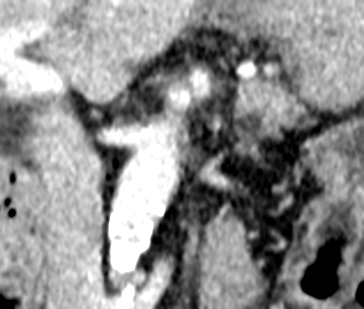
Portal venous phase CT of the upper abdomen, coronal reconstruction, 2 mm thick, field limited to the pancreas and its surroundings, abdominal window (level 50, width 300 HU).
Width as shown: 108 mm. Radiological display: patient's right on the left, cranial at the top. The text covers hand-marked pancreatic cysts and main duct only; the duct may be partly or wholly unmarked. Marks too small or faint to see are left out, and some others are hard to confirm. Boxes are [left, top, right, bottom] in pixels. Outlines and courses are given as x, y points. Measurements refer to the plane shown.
On this image: A cystic lesion is seen in the pancreas; it measures about 11 x 8 mm here. Its attenuation is about 0 HU. Outline of the cyst: 255,109 261,110 264,114 264,130 262,134 252,139 237,134 234,131 237,118.
Conclusion: Cystic lesion in the pancreas.